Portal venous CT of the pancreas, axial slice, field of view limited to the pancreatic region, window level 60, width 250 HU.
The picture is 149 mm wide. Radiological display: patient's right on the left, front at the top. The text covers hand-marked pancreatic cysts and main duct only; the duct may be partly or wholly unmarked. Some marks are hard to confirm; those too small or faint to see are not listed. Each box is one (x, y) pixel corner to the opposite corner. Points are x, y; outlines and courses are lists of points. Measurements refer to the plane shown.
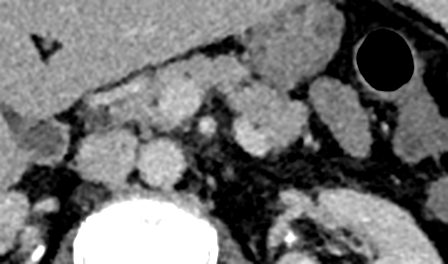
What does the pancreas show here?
This slice shows a cystic lesion in the pancreas, about 5 mm. The main pancreatic duct is cut across, about 2 mm wide. Position of the cyst: (243, 83). Position of the main duct: (186, 74).